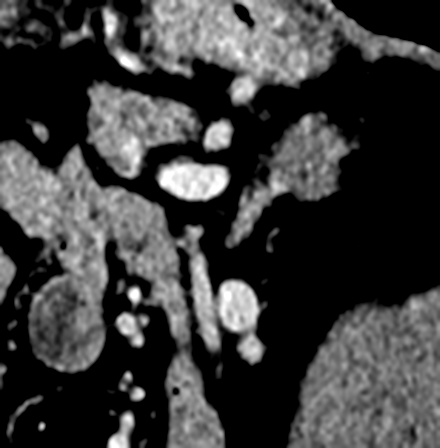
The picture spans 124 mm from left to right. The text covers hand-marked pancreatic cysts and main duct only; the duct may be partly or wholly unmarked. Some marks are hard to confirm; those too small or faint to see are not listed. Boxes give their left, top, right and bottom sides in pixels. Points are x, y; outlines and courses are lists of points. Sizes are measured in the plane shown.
Portal venous phase CT of the upper abdomen, sagittal reformat, abdominal window (level 70, width 220 HU).
This plane does not pass through a cyst. The main pancreatic duct is cut across, about 3 mm in diameter. Main duct at (123, 119).